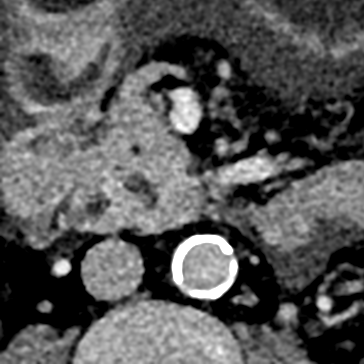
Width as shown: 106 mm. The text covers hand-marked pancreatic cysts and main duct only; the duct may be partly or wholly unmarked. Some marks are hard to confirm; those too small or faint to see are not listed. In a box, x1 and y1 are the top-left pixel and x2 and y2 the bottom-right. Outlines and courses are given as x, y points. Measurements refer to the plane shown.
Portal venous phase CT of the upper abdomen, axial image, 3 mm slab, soft-tissue window.
FINDINGS: This slice shows a cystic lesion in the pancreas, about 9 by 6 mm. The distance from it to the main pancreatic duct is about 6 mm. The main pancreatic duct is cut across, about 3 mm in caliber. Outline of the cyst: 134,173 140,174 148,181 153,193 135,193 125,186 130,176. Position of the main duct: (135, 149).
IMPRESSION: Pancreatic cystic lesion. Main pancreatic duct up to about 3 mm in this view.